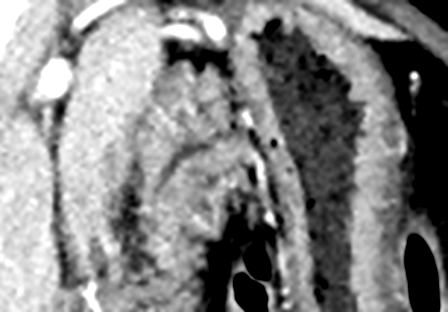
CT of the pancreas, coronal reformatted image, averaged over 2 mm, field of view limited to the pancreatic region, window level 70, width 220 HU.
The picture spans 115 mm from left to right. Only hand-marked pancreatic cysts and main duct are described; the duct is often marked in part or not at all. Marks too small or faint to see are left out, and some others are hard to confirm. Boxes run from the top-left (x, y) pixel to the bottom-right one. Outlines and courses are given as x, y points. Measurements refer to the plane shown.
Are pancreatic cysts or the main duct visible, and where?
This plane does not pass through a cyst. A 25 mm stretch of the main pancreatic duct lies in the plane, about 3 mm wide. Course of the main duct: 158,188 184,152 219,135.